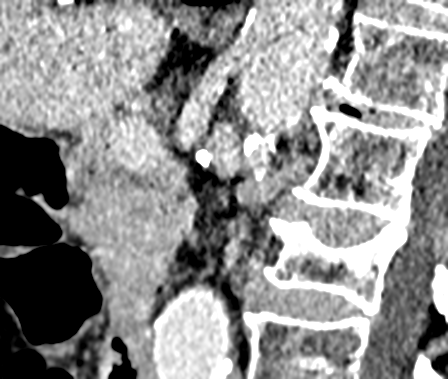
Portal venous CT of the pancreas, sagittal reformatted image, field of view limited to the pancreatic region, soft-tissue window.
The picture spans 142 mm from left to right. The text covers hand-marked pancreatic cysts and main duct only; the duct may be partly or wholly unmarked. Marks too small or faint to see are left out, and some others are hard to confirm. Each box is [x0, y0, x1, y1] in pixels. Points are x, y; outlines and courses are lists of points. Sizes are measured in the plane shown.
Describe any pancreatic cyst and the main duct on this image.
Pancreatic cyst, about 6 by 3 mm in this plane. The main pancreatic duct is cut across, about 3 mm in caliber. Position of the cyst: [82, 164, 95, 178]. Position of the main duct: (133, 179).